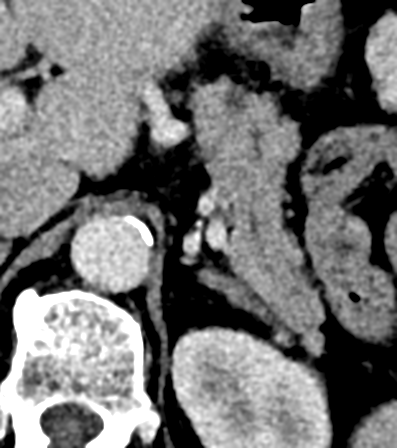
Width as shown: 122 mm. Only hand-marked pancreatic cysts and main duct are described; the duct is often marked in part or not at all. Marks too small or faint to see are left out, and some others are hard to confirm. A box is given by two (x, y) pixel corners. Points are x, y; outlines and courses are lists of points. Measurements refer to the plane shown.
CT of the pancreas, axial image, 4 mm slab, field limited to the pancreas and its surroundings, soft-tissue window.
Findings: A cystic lesion is seen in the pancreas; it measures about 8 x 6 mm here. It measures about 30 HU, against about 80 HU in the tissue around it. The main duct is cut in two separate segments on this slice, about 3 mm wide. Cyst: (225, 86)-(244, 109). First duct segment: (256, 134). Position of the second duct segment: (253, 223).
IMPRESSION: Cystic lesion in the pancreas. Main duct up to about 3 mm wide where seen.